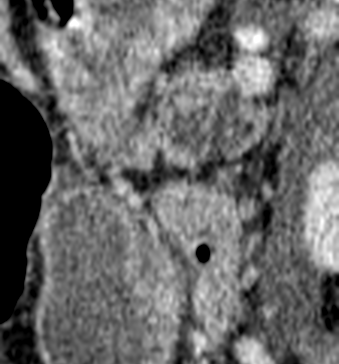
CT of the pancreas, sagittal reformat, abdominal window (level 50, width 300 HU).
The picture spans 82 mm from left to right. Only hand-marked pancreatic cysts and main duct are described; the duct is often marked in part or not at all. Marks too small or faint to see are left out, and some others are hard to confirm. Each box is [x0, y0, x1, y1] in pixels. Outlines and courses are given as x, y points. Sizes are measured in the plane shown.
A cyst is seen in the pancreas; it measures about 2.1 x 1.4 cm here. Its attenuation is about 15 HU; the surrounding tissue measures about 65 HU. The edge of the cyst runs through 230,92 237,94 240,112 251,124 250,133 236,147 220,151 209,148 194,151 175,143 169,137 167,129 174,116 187,114 201,108 205,108 210,115 213,115 221,100.